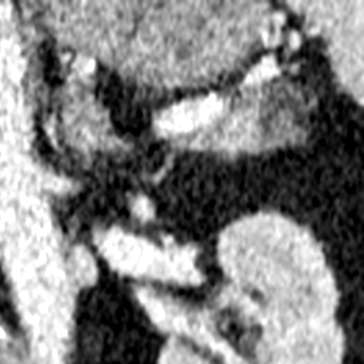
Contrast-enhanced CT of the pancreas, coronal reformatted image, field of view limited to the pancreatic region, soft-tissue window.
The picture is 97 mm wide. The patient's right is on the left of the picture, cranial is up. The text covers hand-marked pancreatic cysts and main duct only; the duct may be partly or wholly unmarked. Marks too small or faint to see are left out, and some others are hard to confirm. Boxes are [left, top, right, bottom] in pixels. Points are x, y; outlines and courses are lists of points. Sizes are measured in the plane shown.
Description: There is a pancreatic cyst, measuring about 14 by 11 mm on this plane. It measures about -5 HU. The edge of the cyst runs through 274,83 294,93 299,100 300,108 279,116 273,123 271,132 265,134 258,122 257,107 263,96 263,88 268,84.
Impression: Pancreatic cyst.